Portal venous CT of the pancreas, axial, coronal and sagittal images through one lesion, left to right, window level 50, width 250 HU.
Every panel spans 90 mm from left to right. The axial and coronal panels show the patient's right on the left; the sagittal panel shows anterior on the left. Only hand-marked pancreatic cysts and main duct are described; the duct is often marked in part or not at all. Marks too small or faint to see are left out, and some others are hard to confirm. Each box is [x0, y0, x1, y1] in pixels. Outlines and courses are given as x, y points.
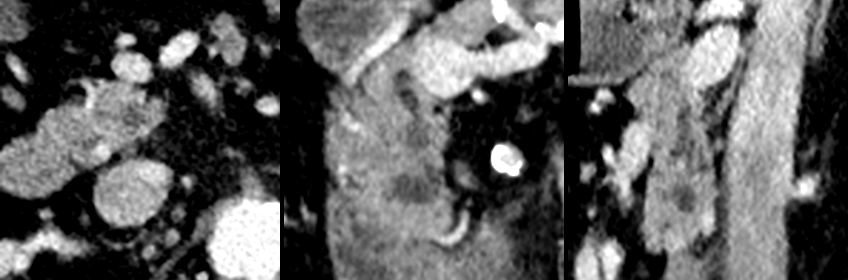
The three planes cross in a pancreatic cyst. Here it spans about 6 mm from side to side, 8 mm from front to back and 6 mm from top to bottom. Three further cysts are also in view. The main duct can be seen on the coronal and sagittal panels, about 5 mm in caliber. Outline of the cyst on the axial panel: 127,103 136,104 139,117 138,121 129,127 121,124 121,120 125,113 123,106. Cyst on the coronal panel at [405, 131, 423, 148]. The edge of the cyst on the sagittal panel runs through 683,139 688,140 693,145 694,152 689,156 671,155 669,151 670,148 677,145.